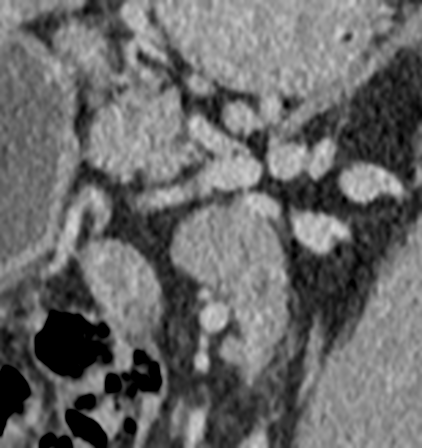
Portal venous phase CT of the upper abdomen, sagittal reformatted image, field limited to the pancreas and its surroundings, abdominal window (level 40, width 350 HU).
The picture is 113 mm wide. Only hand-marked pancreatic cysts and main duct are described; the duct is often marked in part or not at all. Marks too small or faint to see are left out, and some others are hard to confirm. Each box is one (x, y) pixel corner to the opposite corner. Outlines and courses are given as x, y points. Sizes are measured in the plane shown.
Description: This plane does not pass through a cyst. The main pancreatic duct is cut across, about 3 mm wide. Main duct: (129, 114).
Impression: Main duct up to about 3 mm wide where seen.